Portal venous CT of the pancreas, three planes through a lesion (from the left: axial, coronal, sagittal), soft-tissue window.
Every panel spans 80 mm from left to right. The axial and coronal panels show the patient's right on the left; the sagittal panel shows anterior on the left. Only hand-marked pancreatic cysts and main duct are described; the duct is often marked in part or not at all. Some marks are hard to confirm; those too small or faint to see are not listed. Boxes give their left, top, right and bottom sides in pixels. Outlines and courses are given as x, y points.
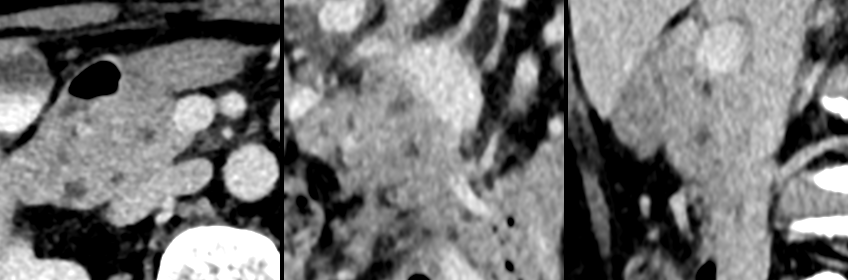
Description: Pancreatic cyst, seen in three planes. Dimensions on these planes: 4 (transverse) x 4 (AP) x 7 (craniocaudal) mm. The panels also cut one other cyst. Cyst on the axial panel at (146, 135). Position of the cyst on the coronal panel: left=404, top=136, right=418, bottom=160. Position of the cyst on the sagittal panel: left=696, top=125, right=709, bottom=148.
Summary: Pancreatic cyst, up to 7 mm.